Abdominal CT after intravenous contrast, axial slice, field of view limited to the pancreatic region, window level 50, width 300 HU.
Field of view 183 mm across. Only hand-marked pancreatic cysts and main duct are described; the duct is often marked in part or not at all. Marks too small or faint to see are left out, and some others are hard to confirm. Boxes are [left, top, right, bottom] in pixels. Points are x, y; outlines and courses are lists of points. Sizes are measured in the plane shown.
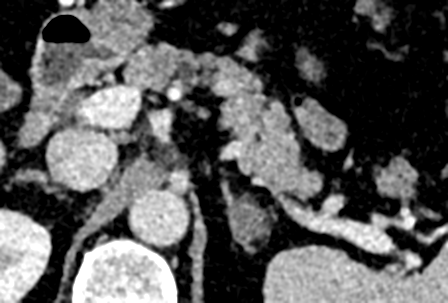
A cystic lesion is seen in the pancreas; it measures about 5 mm here. The main duct is cut in two separate segments on this slice, about 3 mm in diameter. Cyst: (257, 136). First duct segment at (155, 63). Course of the second duct segment: 258,117 263,129.